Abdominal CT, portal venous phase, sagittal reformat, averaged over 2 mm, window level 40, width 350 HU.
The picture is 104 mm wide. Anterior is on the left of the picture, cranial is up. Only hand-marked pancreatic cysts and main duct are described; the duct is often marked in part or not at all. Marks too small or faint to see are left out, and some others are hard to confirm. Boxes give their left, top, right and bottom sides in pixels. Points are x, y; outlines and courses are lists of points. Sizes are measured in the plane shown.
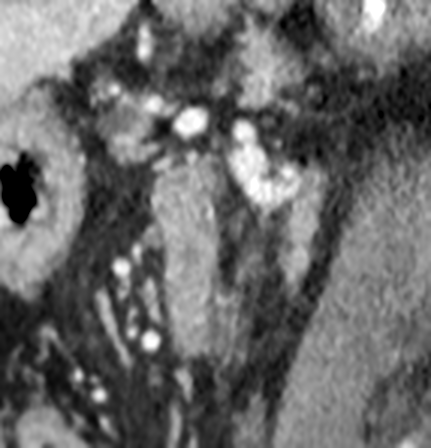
Findings: There is a pancreatic cyst, measuring about 11 by 6 mm on this plane. The edge of the cyst runs through (122, 106) (131, 106) (136, 110) (136, 115) (129, 128) (110, 136) (102, 135) (96, 127) (99, 118) (112, 109).
Summary: Pancreatic cyst, up to 11 mm.